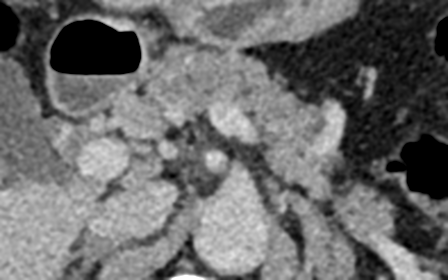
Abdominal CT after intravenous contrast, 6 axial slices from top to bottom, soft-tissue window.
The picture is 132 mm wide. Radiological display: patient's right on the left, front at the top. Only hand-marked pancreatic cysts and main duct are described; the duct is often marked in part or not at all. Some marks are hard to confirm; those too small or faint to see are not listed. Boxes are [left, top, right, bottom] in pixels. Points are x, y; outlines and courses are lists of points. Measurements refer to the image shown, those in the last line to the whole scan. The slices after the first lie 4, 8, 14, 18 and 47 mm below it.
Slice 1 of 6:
A cystic lesion is seen in the pancreas; it measures about 4 mm here. Cyst: (246, 91).
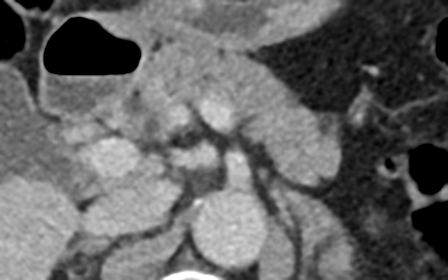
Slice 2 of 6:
One pancreatic cystic lesion appears as two separate parts on this slice. From left to right on the picture: The first is about 7 x 6 mm. The second measures about 4 mm. First part: [123, 98, 144, 116]. Position of the second part: (151, 126).
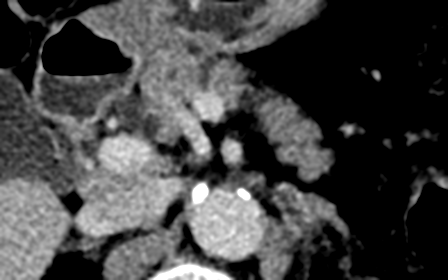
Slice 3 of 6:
A cystic lesion is seen in the pancreas; it measures about 15 by 10 mm here. Its attenuation is about 15 HU; the surrounding tissue measures about 65 HU. Position of the cyst: [114, 96, 159, 136].
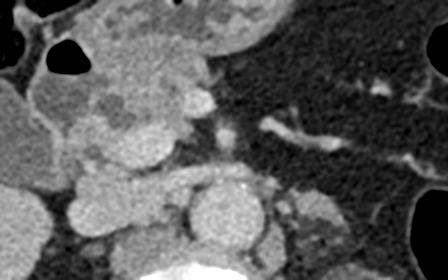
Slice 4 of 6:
A cystic lesion is seen in the pancreas; it measures about 1.3 x 1.0 cm here. Cyst at [95, 94, 137, 129].
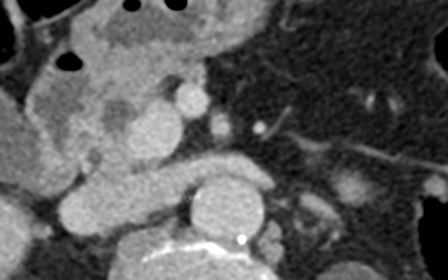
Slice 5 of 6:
A cystic lesion is seen in the pancreas; it measures about 10 mm here. Position of the cyst: [101, 99, 131, 129].
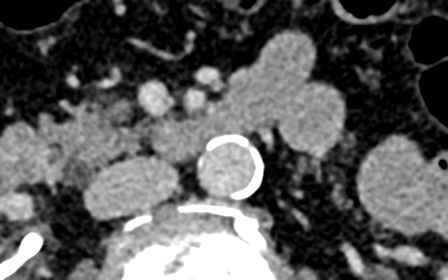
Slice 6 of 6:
Pancreatic cystic lesion, about 10 x 8 mm in this plane. Its attenuation is about 10 HU. Position of the cyst: [61, 161, 90, 186].
Impression: Three cystic lesions of the pancreas, the largest 24 mm.